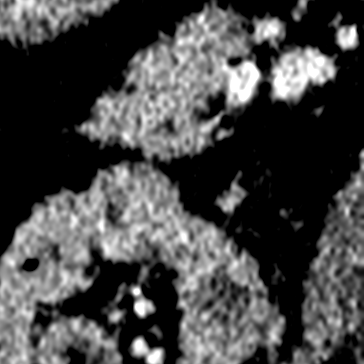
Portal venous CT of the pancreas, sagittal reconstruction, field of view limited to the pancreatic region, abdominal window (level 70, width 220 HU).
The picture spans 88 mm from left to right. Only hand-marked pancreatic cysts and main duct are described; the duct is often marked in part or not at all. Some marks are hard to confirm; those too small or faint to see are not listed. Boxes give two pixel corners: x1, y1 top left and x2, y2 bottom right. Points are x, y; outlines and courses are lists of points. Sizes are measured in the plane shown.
FINDINGS: A cystic lesion is seen in the pancreas; it measures about 5 mm here. Cyst at x1=157 y1=115 x2=174 y2=135.
Summary: 5 mm cystic lesion in the pancreas.